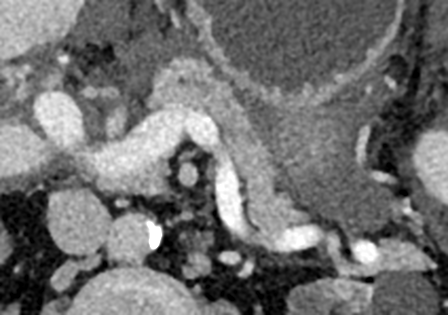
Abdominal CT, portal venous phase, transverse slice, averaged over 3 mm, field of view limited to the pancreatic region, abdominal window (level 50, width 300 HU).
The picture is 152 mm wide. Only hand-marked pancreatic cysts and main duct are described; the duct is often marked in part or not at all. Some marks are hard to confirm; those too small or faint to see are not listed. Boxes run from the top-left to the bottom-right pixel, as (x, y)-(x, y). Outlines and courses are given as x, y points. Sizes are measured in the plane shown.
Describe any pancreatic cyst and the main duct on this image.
The main duct is cut in three separate segments on this slice, about 3 mm in diameter. First duct segment: (181, 80). Second duct segment at (202, 85). Third duct segment at (250, 137).